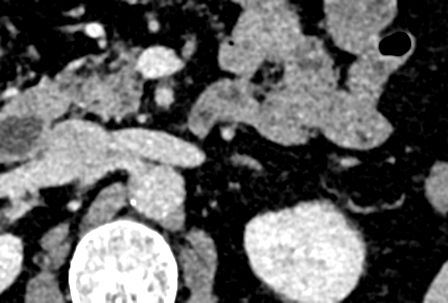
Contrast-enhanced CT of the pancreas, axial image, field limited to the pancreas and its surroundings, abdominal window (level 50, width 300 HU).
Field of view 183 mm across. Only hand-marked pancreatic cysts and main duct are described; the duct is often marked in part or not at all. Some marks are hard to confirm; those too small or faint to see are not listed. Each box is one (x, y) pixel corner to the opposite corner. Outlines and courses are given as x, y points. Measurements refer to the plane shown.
Description: This slice does not pass through a cyst. The main duct crosses this plane, about 3 mm wide. Position of the main duct: (127, 100).
Summary: Main pancreatic duct up to about 3 mm in this view.